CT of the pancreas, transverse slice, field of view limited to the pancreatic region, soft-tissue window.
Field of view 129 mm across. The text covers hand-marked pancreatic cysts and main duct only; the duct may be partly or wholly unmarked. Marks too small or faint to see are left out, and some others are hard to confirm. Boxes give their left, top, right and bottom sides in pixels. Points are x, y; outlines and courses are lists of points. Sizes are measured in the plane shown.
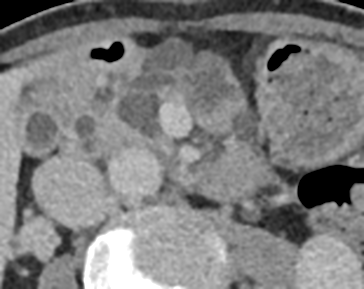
This slice shows five cystic areas. They are listed from left to right on the picture. The first measures about 11 x 6 mm. The second is about 7 by 6 mm. The third measures about 36 by 16 mm. The fourth measures about 17 x 13 mm. The fifth is about 11 by 9 mm. The first, second, third and fourth belong to a single lesion that the plane cuts more than once. The attenuation of the fifth is about 15 HU. The edge of the first area runs through (84, 118) (89, 119) (92, 123) (91, 130) (86, 137) (88, 139) (94, 140) (94, 143) (90, 148) (85, 148) (78, 142) (78, 124) (80, 120). Position of the second area: left=96, top=87, right=112, bottom=104. Outline of the third area: (167, 42) (188, 45) (193, 60) (189, 64) (151, 71) (158, 76) (171, 76) (173, 81) (148, 90) (159, 100) (159, 132) (149, 137) (123, 120) (118, 113) (118, 106) (124, 98) (145, 92) (139, 85) (129, 85) (121, 76) (124, 74) (132, 80) (141, 76) (145, 71) (144, 58). Outline of the fourth area: (207, 68) (221, 69) (223, 78) (227, 84) (227, 91) (225, 96) (213, 109) (210, 110) (202, 109) (193, 100) (186, 99) (185, 97) (185, 91) (191, 88) (193, 79) (200, 72). The edge of the fifth area runs through (245, 111) (250, 111) (253, 114) (255, 119) (255, 129) (254, 132) (246, 139) (240, 139) (235, 134) (232, 126) (232, 120) (238, 113).